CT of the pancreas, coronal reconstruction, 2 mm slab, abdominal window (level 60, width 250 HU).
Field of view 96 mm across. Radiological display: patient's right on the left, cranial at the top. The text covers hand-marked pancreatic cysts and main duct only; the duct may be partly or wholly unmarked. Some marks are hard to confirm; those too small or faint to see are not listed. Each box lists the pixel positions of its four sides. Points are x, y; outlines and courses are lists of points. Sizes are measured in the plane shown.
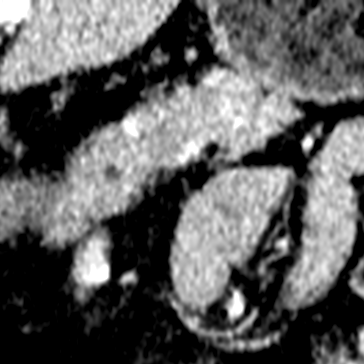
{"cysts": "A cyst is seen in the pancreas; it measures about 6 mm here.", "position": "Cyst at left=103, top=163, right=123, bottom=185.", "impression": "6 mm cyst in the pancreas."}